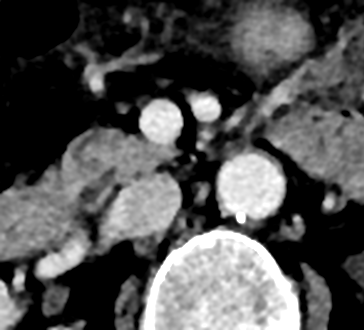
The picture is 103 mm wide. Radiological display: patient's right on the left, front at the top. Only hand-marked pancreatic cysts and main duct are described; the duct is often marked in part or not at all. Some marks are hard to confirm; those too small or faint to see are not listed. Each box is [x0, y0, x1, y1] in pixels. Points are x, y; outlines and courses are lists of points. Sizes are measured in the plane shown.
Portal venous CT of the pancreas, axial slice, averaged over 3 mm, field limited to the pancreas and its surroundings, soft-tissue window.
Description: There is a pancreatic cyst, measuring about 3 mm on this slice. The main duct crosses this plane, about 4 mm wide. Cyst at (94, 162). Main duct at (108, 175).
IMPRESSION: Pancreatic cyst. Main pancreatic duct up to about 4 mm in this view.